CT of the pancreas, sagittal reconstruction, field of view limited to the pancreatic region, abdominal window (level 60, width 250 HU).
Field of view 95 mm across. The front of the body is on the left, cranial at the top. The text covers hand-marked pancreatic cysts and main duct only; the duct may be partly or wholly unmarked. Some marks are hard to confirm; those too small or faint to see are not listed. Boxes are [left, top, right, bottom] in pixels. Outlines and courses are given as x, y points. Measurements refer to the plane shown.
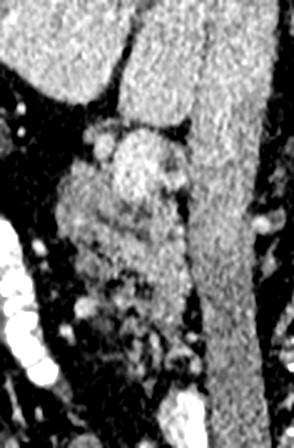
Description: No pancreatic cyst is seen on this plane. The main pancreatic duct runs in this plane for about 25 mm, about 3 mm wide. Course of the main duct: 96,212 118,228 149,243.
Conclusion: Main pancreatic duct up to about 3 mm in this view.